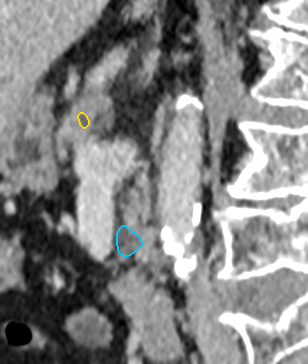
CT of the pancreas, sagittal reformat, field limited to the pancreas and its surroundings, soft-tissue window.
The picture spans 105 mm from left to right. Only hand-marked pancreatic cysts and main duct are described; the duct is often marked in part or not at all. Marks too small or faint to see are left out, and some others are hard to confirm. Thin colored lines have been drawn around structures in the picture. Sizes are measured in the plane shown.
The blue outline marks a pancreatic cyst. The yellow outline marks the main pancreatic duct. A cyst is seen in the pancreas; it measures about 10 by 8 mm here. Its attenuation is about 20 HU. The main pancreatic duct is cut across, about 3 mm in diameter.